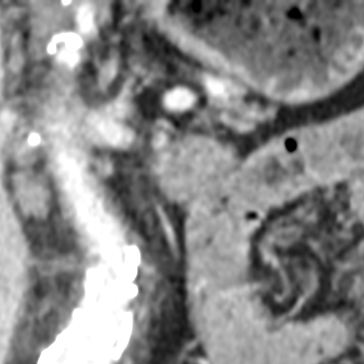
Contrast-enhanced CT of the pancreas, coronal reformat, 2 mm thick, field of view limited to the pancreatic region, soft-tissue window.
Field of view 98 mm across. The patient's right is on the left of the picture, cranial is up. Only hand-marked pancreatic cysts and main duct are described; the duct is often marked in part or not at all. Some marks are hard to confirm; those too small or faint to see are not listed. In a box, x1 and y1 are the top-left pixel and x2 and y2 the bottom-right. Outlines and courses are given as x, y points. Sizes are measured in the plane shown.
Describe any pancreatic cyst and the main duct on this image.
A cystic lesion is seen in the pancreas; it measures about 4 mm here. Position of the cyst: (233, 114).